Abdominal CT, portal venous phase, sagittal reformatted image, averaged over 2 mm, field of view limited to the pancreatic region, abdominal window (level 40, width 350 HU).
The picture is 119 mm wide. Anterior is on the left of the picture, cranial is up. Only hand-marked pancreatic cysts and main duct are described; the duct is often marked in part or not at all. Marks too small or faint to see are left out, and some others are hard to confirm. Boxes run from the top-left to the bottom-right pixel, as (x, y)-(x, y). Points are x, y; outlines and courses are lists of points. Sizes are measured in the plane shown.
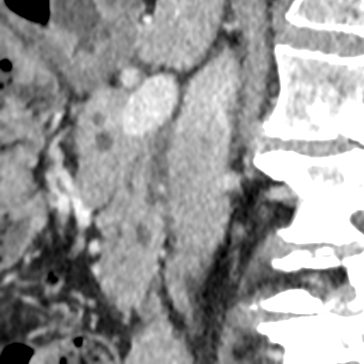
A cyst is seen in the pancreas; it measures about 7 x 6 mm here. The main duct is cut in two separate segments on this plane, about 3 mm in caliber. Cyst: (95, 132)-(111, 152). First duct segment at (97, 118). Second duct segment at (128, 179).